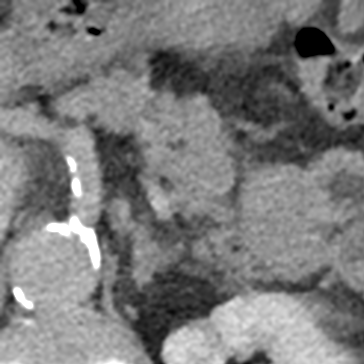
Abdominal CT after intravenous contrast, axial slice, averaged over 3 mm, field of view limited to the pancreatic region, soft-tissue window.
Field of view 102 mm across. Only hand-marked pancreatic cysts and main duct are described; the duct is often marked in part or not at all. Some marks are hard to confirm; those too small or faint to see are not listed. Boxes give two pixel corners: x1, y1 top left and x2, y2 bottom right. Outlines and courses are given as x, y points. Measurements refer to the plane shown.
Pancreatic cyst, about 5 mm in this plane. The distance from it to the main pancreatic duct is about 4 mm. The main pancreatic duct runs in this plane for about 9 mm, about 3 mm in caliber. Cyst at (179, 143). Course of the main duct: 144,115 161,126.